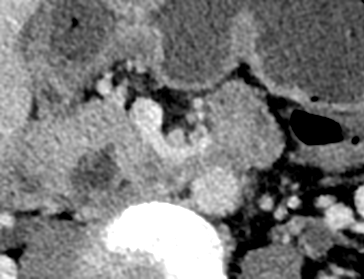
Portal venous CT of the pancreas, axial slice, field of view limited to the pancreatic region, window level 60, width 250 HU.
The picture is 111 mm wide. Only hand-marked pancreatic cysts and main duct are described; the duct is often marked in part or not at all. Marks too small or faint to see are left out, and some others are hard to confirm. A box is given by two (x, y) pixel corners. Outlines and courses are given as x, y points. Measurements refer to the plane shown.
{"cysts": "A cyst is seen in the pancreas; it measures about 17 by 11 mm here.", "measurements": "Its attenuation is about 15 HU.", "position": "The edge of the cyst runs through (109, 146) (112, 148) (112, 157) (117, 167) (111, 185) (101, 189) (75, 190) (69, 182) (70, 171) (79, 166) (90, 165) (94, 160) (95, 154).", "impression": "Pancreatic cyst."}